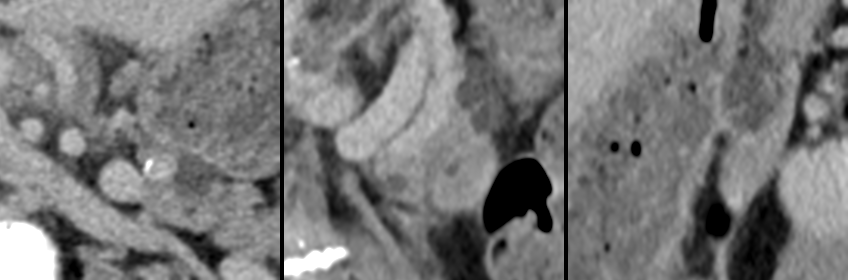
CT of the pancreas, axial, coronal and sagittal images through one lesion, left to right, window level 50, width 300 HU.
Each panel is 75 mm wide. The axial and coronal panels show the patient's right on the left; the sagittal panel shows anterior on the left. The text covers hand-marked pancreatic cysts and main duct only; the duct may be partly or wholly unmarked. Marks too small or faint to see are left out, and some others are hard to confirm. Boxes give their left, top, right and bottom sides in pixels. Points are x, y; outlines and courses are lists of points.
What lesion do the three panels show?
Pancreatic cyst, seen in three planes. On these planes it measures about 13 mm transverse, 14 mm anteroposterior and 23 mm craniocaudal. Its volume is about 1.3 mL. The panels also cut three other cysts. The central lesion measures about 5 HU. The main pancreatic duct is visible on the coronal panel, about 4 mm in diameter. Position of the cyst on the axial panel: left=175, top=158, right=213, bottom=193. Cyst on the coronal panel: left=457, top=60, right=505, bottom=132. The edge of the cyst on the sagittal panel runs through (756, 43) (767, 51) (770, 58) (769, 65) (760, 72) (761, 82) (759, 90) (769, 102) (775, 103) (775, 106) (770, 112) (767, 122) (759, 129) (741, 129) (735, 124) (734, 118) (744, 110) (744, 106) (738, 101) (727, 99) (724, 91) (729, 80) (739, 69) (740, 64) (752, 54).